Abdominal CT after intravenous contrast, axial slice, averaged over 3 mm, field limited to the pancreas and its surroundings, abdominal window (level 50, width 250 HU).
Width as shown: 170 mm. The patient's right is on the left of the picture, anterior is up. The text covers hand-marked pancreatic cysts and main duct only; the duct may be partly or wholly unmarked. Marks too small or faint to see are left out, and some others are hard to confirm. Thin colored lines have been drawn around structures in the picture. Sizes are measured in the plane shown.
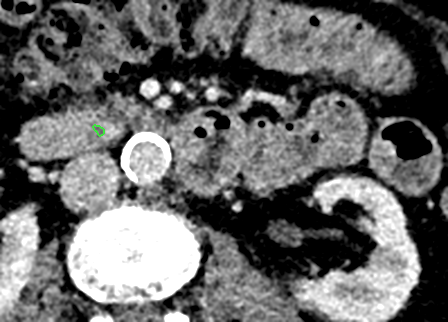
The green outline marks the main pancreatic duct. No pancreatic cyst is seen on this slice. The main pancreatic duct is cut across, about 4 mm wide.